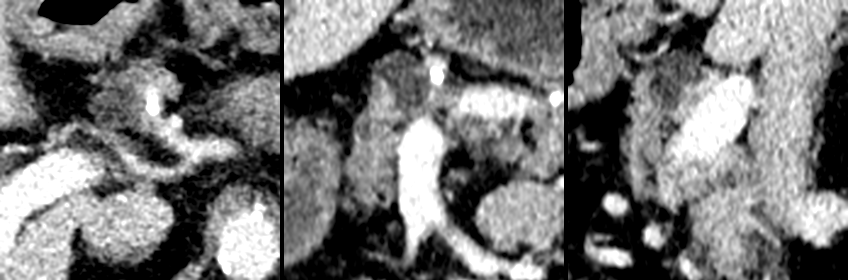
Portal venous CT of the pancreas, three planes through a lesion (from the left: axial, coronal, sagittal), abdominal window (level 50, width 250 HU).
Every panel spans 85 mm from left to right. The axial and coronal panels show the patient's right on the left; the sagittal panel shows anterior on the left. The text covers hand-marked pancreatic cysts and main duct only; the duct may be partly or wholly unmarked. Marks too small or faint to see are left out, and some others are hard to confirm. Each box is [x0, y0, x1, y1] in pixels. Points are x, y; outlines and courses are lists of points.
- Lesion: All three panels show a cystic lesion in the pancreas. Here it spans about 17 mm from side to side, 16 mm from front to back and 19 mm from top to bottom.
- Measurements: Its attenuation is about 10 HU.
- Position: The edge of the cyst on the axial panel runs through 127,84 131,86 135,97 133,117 123,125 115,122 99,122 90,108 91,99 93,97 101,96 110,86. Outline of the cyst on the coronal panel: 394,51 404,51 413,56 418,63 417,74 425,77 428,81 424,103 412,107 406,112 396,106 395,96 388,83 382,75 372,68 376,60. Outline of the cyst on the sagittal panel: 674,50 694,52 700,56 700,61 689,70 693,77 684,85 679,93 676,107 666,112 656,104 650,93 649,84 653,69 660,61 662,54.
- Impression: 19 mm cystic lesion in the pancreas.